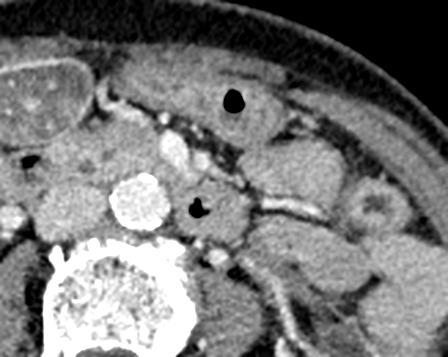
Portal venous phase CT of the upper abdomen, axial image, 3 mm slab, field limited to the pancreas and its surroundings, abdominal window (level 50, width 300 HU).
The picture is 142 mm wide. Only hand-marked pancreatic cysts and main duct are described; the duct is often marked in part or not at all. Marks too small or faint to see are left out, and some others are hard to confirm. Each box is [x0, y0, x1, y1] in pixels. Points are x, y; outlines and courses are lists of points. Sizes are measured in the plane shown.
No pancreatic cyst is seen on this slice. The main pancreatic duct is cut across, about 4 mm wide. Position of the main duct: (108, 154).